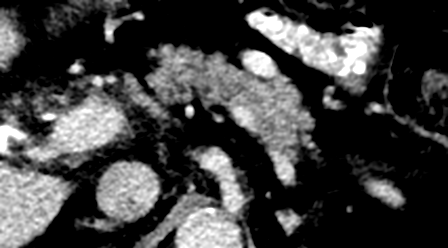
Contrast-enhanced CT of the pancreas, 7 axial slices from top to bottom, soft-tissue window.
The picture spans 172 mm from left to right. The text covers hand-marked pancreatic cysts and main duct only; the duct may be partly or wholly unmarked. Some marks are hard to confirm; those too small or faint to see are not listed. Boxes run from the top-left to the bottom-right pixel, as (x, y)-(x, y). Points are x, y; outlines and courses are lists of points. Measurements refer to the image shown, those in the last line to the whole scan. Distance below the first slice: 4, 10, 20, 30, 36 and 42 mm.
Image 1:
This slice does not pass through a cyst. The main duct is cut in two separate segments on this slice, about 2 mm wide. First duct segment at (187, 65). Position of the second duct segment: (240, 86).
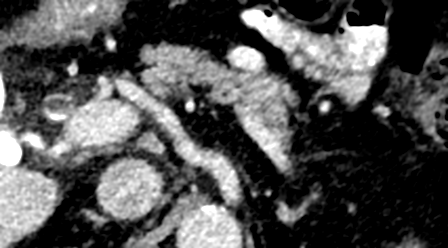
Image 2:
This slice does not pass through a cyst. The main pancreatic duct is cut across, about 2 mm in diameter. Main duct: (173, 65).
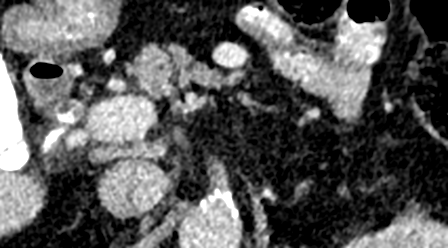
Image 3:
This slice does not pass through a cyst. The main pancreatic duct is cut across, about 2 mm wide. Main duct: (161, 66).
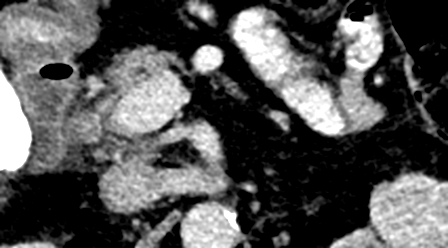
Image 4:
No pancreatic cyst is seen on this slice. The main duct crosses this plane, about 3 mm in diameter. Position of the main duct: (140, 69).
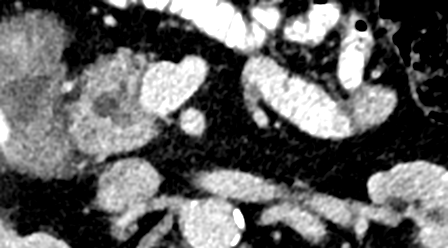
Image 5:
This slice shows a cystic lesion in the pancreas, about 11 x 9 mm. The main pancreatic duct is cut across, about 2 mm in diameter. Cyst: (92, 94)-(118, 117). Position of the main duct: (123, 87).
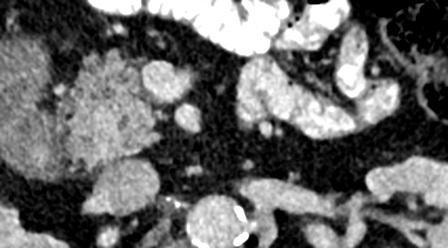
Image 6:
The main duct crosses this plane, about 3 mm in caliber. Main duct: (123, 123).
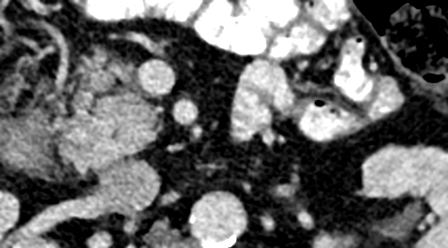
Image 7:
This slice does not pass through a cyst. The main duct crosses this plane, about 3 mm in caliber. Position of the main duct: (115, 133).
Conclusion: One cystic lesion in the pancreas, 14 mm. Main pancreatic duct up to about 3 mm.